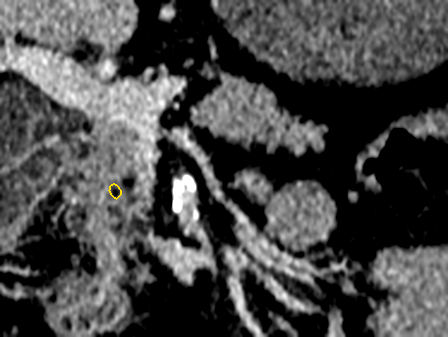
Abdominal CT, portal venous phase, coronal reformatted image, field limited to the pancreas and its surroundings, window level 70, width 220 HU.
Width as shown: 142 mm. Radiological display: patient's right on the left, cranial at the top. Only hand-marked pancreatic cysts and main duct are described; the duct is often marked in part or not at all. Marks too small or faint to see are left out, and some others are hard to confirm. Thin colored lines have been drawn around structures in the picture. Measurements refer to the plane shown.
Description: The yellow outline marks a pancreatic cyst. A cyst is seen in the pancreas; it measures about 4 mm here.
IMPRESSION: 4 mm cyst in the pancreas.